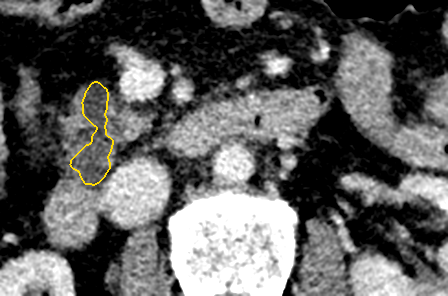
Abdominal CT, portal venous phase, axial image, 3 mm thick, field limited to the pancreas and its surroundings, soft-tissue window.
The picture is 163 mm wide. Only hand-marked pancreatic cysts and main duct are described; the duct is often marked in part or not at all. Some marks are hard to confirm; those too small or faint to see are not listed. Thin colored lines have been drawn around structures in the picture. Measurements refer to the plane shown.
The yellow outline marks a pancreatic cyst. Pancreatic cyst, about 37 x 14 mm in this plane. Its attenuation is about 10 HU.